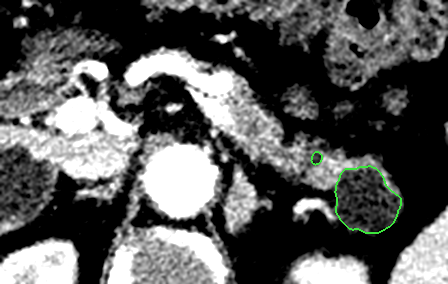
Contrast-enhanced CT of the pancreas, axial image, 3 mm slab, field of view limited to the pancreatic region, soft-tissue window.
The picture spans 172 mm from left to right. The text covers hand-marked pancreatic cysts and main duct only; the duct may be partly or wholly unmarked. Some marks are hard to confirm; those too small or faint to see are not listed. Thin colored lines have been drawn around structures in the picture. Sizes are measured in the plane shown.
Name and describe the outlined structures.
The green outlines mark pancreatic cysts. There are two pancreatic cysts in view. They are listed from left to right on the picture. The first measures about 4 mm. The second is about 2.7 x 2.2 cm. The second measures about -5 HU.